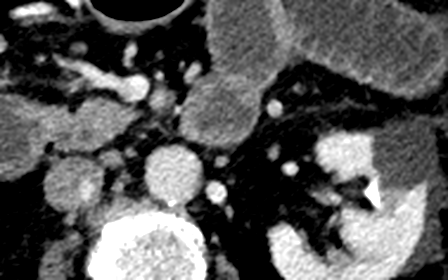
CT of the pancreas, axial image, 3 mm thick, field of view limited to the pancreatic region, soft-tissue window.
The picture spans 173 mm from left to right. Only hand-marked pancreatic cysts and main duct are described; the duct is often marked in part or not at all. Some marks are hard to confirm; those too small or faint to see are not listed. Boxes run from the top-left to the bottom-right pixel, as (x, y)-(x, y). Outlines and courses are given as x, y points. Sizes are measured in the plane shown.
On this image: No pancreatic cyst is seen on this slice. The main duct crosses this plane, about 4 mm in caliber. Position of the main duct: (85, 134).
Impression: Main duct up to about 4 mm wide where seen.